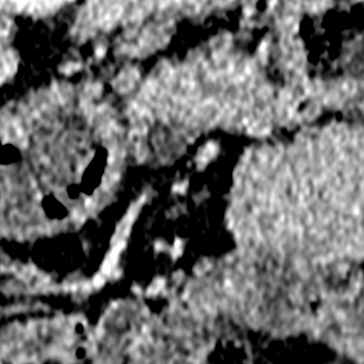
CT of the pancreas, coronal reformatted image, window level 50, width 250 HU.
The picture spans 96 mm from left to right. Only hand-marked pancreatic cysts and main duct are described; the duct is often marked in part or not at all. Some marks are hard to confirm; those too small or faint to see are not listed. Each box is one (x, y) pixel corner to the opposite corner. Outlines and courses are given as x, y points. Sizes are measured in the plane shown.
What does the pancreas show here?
A cystic lesion is seen in the pancreas; it measures about 1.4 x 1.1 cm here. It measures about 10 HU. Cyst at (146, 118) to (192, 163).